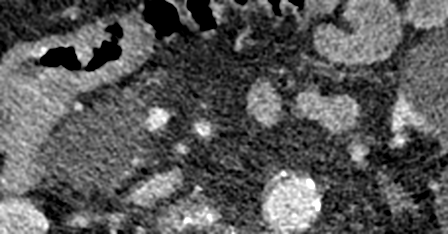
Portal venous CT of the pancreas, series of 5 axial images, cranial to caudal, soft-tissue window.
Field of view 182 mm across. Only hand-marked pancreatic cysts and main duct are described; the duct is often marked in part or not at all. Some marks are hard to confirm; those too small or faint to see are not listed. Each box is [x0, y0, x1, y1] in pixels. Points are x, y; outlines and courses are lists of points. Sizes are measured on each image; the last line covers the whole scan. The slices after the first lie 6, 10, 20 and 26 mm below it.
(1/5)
This slice shows a cyst in the pancreas, about 47 by 34 mm. Cyst at [39, 98, 147, 190].
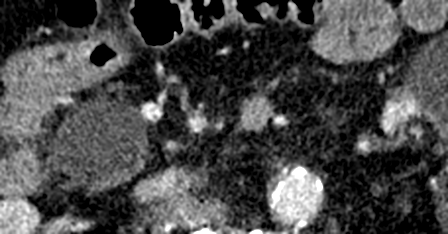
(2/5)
A cyst is seen in the pancreas; it measures about 40 by 29 mm here. Its attenuation is about 5 HU. Position of the cyst: [52, 100, 144, 187].
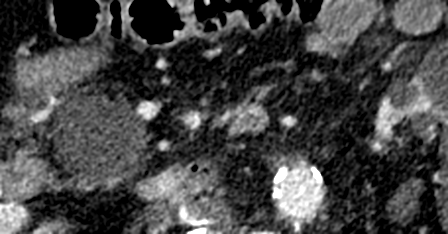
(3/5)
A cyst is seen in the pancreas; it measures about 40 x 37 mm here. Position of the cyst: [54, 93, 143, 182].
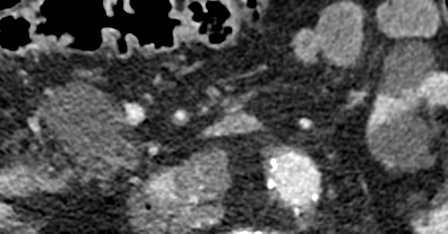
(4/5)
There is a pancreatic cyst, measuring about 36 by 28 mm on this slice. It measures about 10 HU. Position of the cyst: [44, 82, 124, 160].
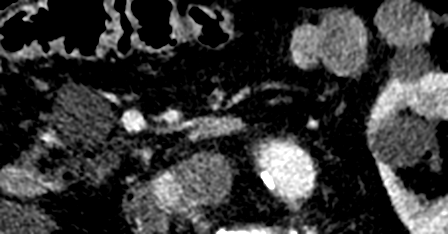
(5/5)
A cyst is seen in the pancreas; it measures about 28 x 22 mm here. Cyst: [54, 84, 114, 145].
Conclusion: One cyst in the pancreas, 58 mm.